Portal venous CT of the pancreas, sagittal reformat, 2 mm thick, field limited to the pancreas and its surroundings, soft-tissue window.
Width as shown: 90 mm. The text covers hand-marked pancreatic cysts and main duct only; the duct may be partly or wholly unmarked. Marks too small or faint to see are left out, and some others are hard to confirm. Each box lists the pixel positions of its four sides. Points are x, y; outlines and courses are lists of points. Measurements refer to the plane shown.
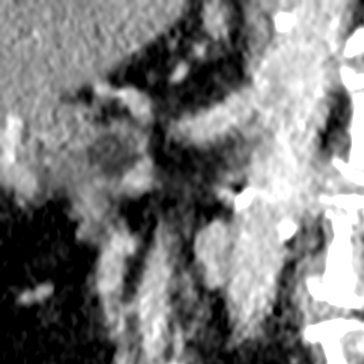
Pancreatic cyst, about 1.4 x 1.2 cm in this plane. Its attenuation is about -15 HU. Outline of the cyst: (108, 130) (133, 146) (139, 155) (138, 159) (121, 176) (111, 179) (106, 178) (97, 166) (90, 164) (85, 152) (93, 142).